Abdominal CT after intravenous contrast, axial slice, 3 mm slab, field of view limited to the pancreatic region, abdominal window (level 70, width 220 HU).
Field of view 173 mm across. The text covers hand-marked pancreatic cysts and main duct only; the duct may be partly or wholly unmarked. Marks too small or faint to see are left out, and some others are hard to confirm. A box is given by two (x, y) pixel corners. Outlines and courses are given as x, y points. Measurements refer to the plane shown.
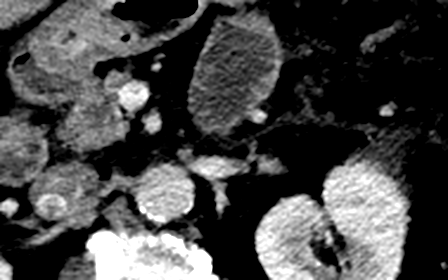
{"cysts": "This slice does not pass through a cyst.", "main duct": "The main duct crosses this plane, about 8 mm wide.", "position": "Position of the main duct: (93, 111).", "impression": "Main pancreatic duct up to about 8 mm in this view."}